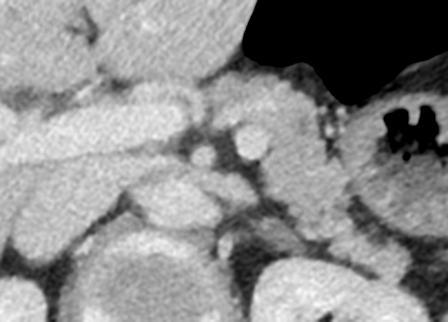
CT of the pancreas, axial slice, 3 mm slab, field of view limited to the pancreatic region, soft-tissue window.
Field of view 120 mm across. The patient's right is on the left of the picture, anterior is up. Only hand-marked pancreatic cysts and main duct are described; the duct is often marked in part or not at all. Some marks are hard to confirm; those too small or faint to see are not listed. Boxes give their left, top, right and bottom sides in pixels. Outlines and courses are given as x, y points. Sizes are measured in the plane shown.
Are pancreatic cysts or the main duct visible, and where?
The main pancreatic duct is cut across, about 2 mm wide. Position of the main duct: (302, 124).